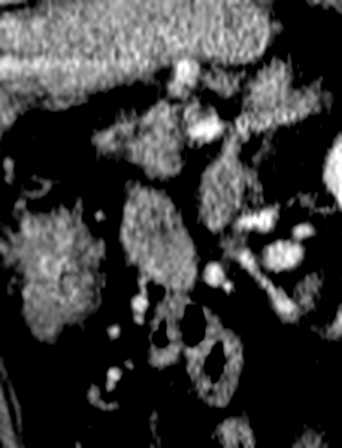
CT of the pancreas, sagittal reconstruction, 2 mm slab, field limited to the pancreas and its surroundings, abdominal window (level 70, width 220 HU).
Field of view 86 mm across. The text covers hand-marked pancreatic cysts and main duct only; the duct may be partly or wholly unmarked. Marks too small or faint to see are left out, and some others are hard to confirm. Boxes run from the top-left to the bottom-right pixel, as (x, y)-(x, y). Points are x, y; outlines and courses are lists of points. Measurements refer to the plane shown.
- Cysts: This plane does not pass through a cyst.
- Main duct: The main duct crosses this plane, about 3 mm wide.
- Position: Main duct: (140, 129).
- Impression: Main duct up to about 3 mm wide where seen.